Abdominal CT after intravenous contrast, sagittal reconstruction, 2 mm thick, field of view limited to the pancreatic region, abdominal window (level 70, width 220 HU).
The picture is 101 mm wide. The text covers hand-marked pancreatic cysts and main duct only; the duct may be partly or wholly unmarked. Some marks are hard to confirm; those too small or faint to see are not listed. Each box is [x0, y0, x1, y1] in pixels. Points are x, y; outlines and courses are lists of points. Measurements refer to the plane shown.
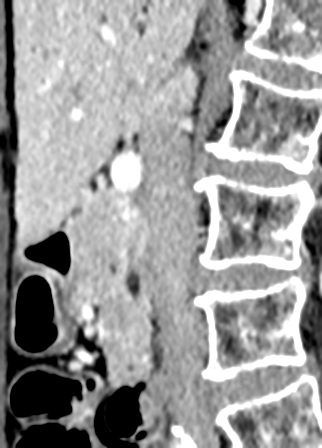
No pancreatic cyst is seen on this plane. The main pancreatic duct meets this plane in two places, 2 to 4 mm in caliber. First duct segment: (113, 268). Position of the second duct segment: (133, 280).